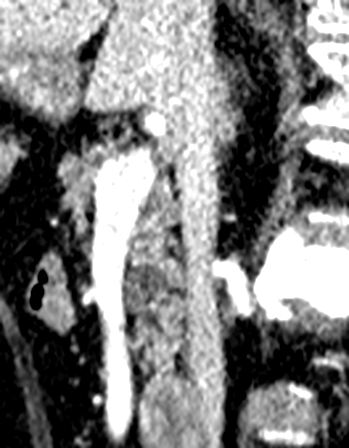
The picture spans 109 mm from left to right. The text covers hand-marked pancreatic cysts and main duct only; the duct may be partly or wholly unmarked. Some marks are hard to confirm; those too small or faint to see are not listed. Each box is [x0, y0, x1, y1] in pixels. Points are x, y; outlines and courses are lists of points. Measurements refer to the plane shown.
Abdominal CT, portal venous phase, sagittal reformat, 2 mm slab, field limited to the pancreas and its surroundings, soft-tissue window.
Description: This plane shows two cystic lesions in the pancreas. They are listed from left to right, the upper first where one lies above another. The first is about 9 x 4 mm. The second is about 10 x 8 mm. The second measures about 15 HU, against about 70 HU in the tissue around it. First cyst at [140, 192, 160, 216]. Position of the second cyst: [133, 266, 164, 291].
Impression: Two cystic lesions of the pancreas on this image.